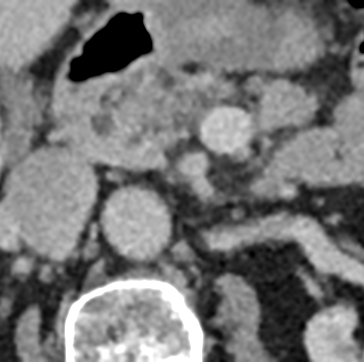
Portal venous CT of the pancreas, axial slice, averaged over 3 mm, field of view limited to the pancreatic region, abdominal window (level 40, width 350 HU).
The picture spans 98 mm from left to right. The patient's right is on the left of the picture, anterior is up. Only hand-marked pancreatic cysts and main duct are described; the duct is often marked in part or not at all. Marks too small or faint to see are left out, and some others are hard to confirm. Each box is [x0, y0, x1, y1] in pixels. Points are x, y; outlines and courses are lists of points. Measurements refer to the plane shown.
Description: Pancreatic cystic lesion, about 12 x 9 mm in this plane. The main duct crosses this plane, about 3 mm in caliber. The edge of the cyst runs through 167,92 180,98 199,97 190,115 184,121 175,124 168,124 165,121 164,113 155,103 155,100 157,96. Main duct: (135, 139).
Conclusion: Pancreatic cystic lesion. Main duct up to about 3 mm wide where seen.